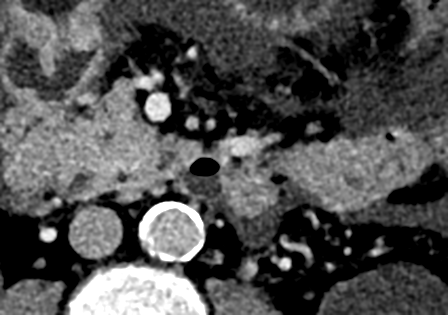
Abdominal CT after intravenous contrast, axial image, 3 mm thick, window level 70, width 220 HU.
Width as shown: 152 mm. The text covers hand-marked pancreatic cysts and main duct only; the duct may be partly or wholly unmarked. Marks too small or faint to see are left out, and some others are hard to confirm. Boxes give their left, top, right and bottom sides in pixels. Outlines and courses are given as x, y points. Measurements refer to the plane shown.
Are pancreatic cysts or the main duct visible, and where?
The main duct crosses this plane, about 3 mm in caliber. Main duct at (107, 136).